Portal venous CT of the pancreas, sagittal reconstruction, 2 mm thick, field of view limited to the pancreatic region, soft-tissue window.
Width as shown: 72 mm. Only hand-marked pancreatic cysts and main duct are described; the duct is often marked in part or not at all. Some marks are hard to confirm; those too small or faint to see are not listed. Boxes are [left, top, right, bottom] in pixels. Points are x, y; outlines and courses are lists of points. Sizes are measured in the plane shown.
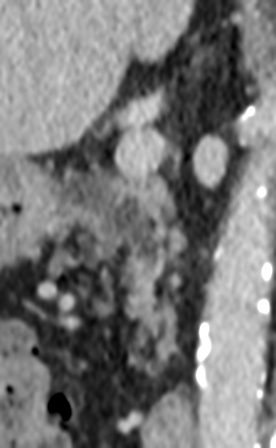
- Cysts: A cyst is seen in the pancreas; it measures about 2.7 x 1.1 cm here.
- Measurements: It measures about 5 HU.
- Position: The edge of the cyst runs through 95,170 101,170 101,180 107,185 109,192 117,200 134,201 140,212 153,220 153,232 147,241 140,243 130,239 123,239 117,235 108,236 102,230 101,215 99,213 72,203 60,201 59,192 65,182 74,177 90,175.
- Impression: Pancreatic cyst, up to 27 mm.